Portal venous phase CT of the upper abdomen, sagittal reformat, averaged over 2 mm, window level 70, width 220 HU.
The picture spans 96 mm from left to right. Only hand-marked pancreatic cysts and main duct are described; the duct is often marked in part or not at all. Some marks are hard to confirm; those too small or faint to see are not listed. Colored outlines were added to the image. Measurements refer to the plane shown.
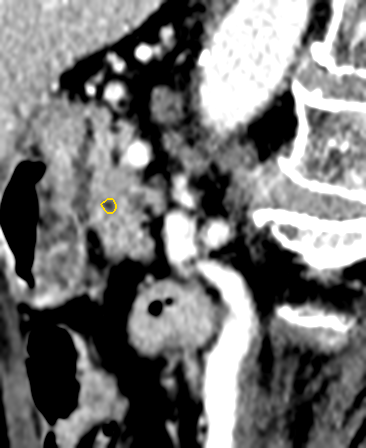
The structure outlined in yellow is the main pancreatic duct. No pancreatic cyst is seen on this plane. The main duct crosses this plane, about 3 mm wide.